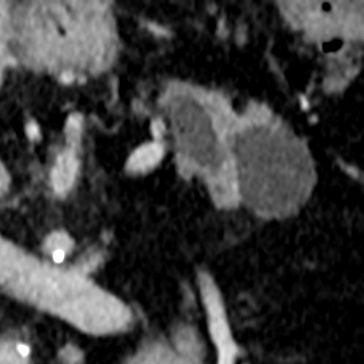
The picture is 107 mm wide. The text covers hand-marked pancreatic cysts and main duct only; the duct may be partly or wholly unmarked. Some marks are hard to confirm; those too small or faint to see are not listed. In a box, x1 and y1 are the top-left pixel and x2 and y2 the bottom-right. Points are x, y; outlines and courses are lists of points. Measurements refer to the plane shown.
CT of the pancreas, coronal reformat, 3 mm thick, field limited to the pancreas and its surroundings, abdominal window (level 50, width 300 HU).
Description: Two pancreatic cysts are seen on this plane. They are listed from left to right on the picture. The first is about 2.5 x 1.0 cm. The second is about 30 by 24 mm. The first and second lie within 3 mm of each other; together they span about 50 x 25 mm. The first measures about 0 HU. The second measures about 0 HU. Outline of the first cyst: 182,92 190,94 211,118 218,145 223,152 222,161 216,170 199,164 189,156 185,149 185,140 180,133 179,127 170,120 173,109 173,98. The edge of the second cyst runs through 257,124 265,126 275,135 282,137 292,144 305,147 305,154 309,166 316,175 316,183 309,199 302,205 299,211 292,216 267,220 259,219 247,208 240,195 238,171 235,157 231,151 229,138.
Conclusion: Two pancreatic cysts in this view.